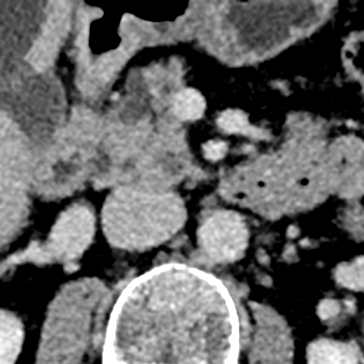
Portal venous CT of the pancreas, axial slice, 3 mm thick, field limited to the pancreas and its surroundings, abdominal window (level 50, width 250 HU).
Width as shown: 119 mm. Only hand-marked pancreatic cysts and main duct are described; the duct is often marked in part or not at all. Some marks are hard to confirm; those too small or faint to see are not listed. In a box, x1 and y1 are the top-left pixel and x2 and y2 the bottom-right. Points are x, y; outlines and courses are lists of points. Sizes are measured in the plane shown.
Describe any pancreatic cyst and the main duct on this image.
Two pancreatic cysts are seen on this slice. They are listed from left to right on the picture. The first measures about 19 x 9 mm. The second measures about 8 by 6 mm. The first measures about 10 HU. Outline of the first cyst: 133,68 138,68 142,71 153,99 143,115 134,122 124,123 121,121 119,115 129,97 125,87 129,72. Position of the second cyst: x1=160 y1=151 x2=182 y2=172.